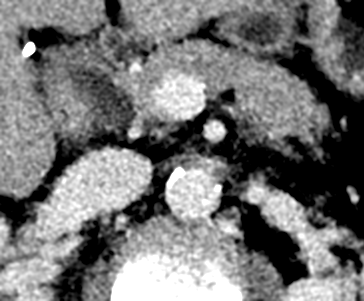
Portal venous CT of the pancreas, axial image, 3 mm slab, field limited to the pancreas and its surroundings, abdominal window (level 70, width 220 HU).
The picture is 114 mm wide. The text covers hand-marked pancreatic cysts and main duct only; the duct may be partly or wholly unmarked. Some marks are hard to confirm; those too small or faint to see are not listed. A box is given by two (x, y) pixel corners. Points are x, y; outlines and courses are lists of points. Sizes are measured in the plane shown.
On this image: Pancreatic cyst, about 3 mm in this plane. The main duct crosses this plane, about 2 mm wide. Position of the cyst: (147, 123). Main duct at (197, 62).
IMPRESSION: Pancreatic cyst. Main duct up to about 2 mm wide where seen.